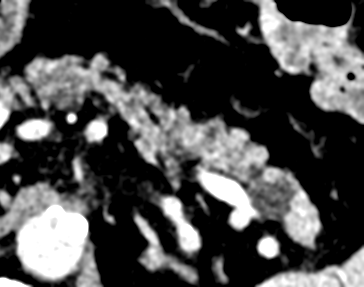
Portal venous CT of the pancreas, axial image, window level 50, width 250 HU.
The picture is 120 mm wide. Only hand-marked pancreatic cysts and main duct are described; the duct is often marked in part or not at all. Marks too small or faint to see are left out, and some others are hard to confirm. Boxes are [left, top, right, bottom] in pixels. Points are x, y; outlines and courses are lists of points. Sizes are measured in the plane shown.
This slice shows a cystic lesion in the pancreas, about 15 by 12 mm. Its attenuation is about 15 HU. The edge of the cyst runs through 278,181 286,182 291,187 293,194 286,213 282,216 272,218 258,211 251,201 250,193 261,183 270,184.